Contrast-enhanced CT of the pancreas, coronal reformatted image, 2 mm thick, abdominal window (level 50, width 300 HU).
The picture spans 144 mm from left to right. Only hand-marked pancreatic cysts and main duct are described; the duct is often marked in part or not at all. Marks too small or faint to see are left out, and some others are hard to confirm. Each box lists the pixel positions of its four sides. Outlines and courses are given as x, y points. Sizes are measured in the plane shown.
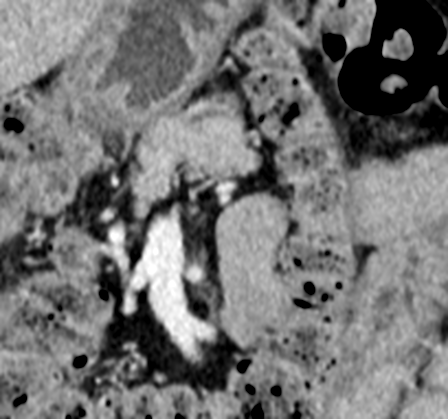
On this image: No pancreatic cyst is seen on this plane. The main pancreatic duct runs in this plane for about 12 mm, about 3 mm in diameter. The main duct runs through (192, 120) (215, 112).
IMPRESSION: Main pancreatic duct up to about 3 mm in this view.